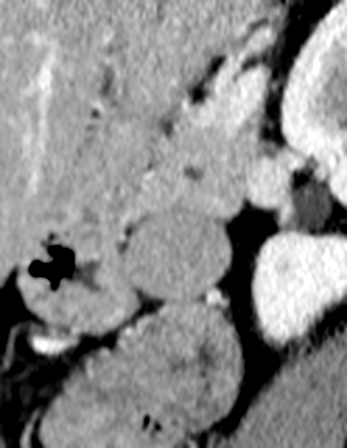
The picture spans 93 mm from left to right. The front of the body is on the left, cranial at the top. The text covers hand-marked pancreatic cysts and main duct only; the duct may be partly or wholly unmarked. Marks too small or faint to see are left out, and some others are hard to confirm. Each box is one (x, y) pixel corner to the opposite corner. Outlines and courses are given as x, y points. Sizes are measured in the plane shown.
Abdominal CT, portal venous phase, sagittal reformat, 2 mm thick, window level 60, width 250 HU.
Findings: No pancreatic cyst is seen on this plane. The main pancreatic duct is cut across, about 3 mm wide. Main duct at (193, 174).
Impression: Main pancreatic duct up to about 3 mm in this view.